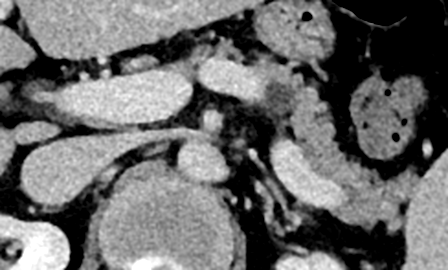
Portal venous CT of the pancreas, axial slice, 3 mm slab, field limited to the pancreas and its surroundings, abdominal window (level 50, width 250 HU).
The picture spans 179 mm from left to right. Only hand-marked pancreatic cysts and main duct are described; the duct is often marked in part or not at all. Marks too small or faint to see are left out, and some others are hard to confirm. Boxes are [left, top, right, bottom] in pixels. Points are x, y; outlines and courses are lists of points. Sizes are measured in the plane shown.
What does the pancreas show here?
This slice shows a cyst in the pancreas, about 13 by 12 mm. Cyst at [264, 82, 292, 110].